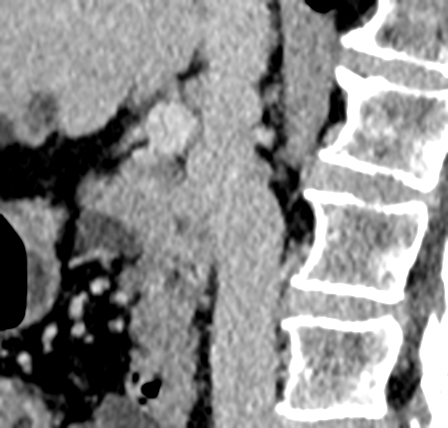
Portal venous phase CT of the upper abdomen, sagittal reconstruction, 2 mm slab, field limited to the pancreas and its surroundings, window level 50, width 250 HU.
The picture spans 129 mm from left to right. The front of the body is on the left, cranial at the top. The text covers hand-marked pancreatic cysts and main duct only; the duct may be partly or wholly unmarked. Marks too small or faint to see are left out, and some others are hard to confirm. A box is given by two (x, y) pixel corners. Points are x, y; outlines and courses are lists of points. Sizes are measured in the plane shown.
Two pancreatic cystic lesions are seen on this plane. From left to right on the picture: The first measures about 18 x 12 mm. The second measures about 8 x 6 mm. The first measures about 10 HU. Position of the first cyst: (75, 209)-(137, 253). Position of the second cyst: (165, 267)-(184, 294).